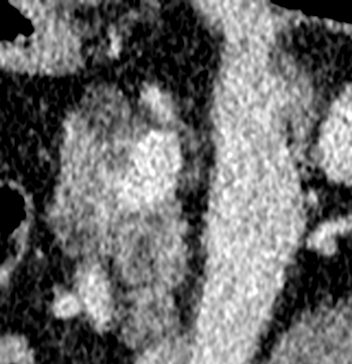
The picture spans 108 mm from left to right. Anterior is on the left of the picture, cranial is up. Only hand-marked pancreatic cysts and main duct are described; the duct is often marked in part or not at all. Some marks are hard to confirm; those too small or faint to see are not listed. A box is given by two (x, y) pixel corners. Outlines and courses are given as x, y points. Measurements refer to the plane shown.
Abdominal CT, portal venous phase, sagittal reformat, soft-tissue window.
FINDINGS: Four pancreatic cysts are seen on this plane. From left to right on the picture: The first is about 16 by 12 mm. The second measures about 19 by 14 mm. The third measures about 10 x 7 mm. The fourth measures about 4 mm. The second measures about 5 HU. The edge of the first cyst runs through (90, 206) (93, 210) (92, 214) (87, 217) (78, 214) (75, 217) (75, 221) (79, 228) (88, 228) (94, 233) (92, 239) (99, 242) (99, 249) (94, 251) (83, 247) (75, 250) (66, 250) (61, 243) (65, 236) (64, 233) (52, 226) (59, 219) (68, 219) (73, 208) (81, 213). Outline of the second cyst: (104, 85) (110, 86) (120, 95) (119, 108) (122, 118) (127, 125) (119, 130) (109, 142) (97, 144) (93, 141) (93, 135) (85, 127) (82, 105) (93, 89). The edge of the third cyst runs through (142, 234) (147, 235) (150, 239) (150, 253) (153, 258) (153, 263) (150, 266) (134, 265) (132, 261) (133, 249) (137, 243) (138, 237). Fourth cyst: (155, 220).
IMPRESSION: Four cystic lesions of the pancreas on this image.